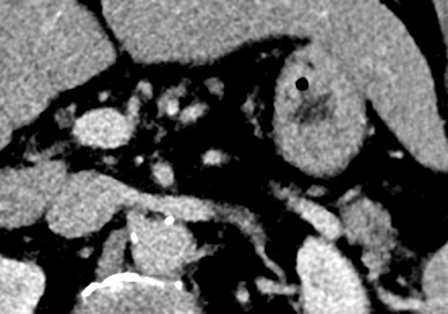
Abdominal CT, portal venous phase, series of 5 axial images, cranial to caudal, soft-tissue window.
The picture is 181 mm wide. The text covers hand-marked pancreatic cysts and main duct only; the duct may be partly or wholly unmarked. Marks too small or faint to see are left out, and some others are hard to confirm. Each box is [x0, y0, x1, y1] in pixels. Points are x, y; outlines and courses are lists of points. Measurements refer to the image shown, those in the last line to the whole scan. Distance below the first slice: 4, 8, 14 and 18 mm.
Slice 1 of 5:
A single pancreatic lesion appears as two separate cystic areas that join on other planes. They are listed from left to right on the picture. The first is about 5 mm. The second measures about 5 mm. First part at (375, 230). Second part at (399, 247).
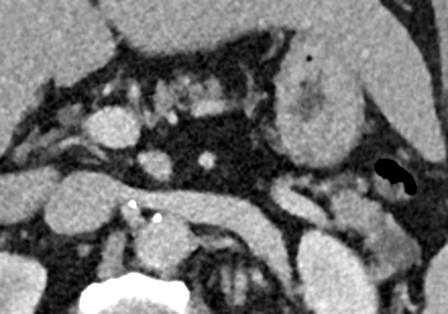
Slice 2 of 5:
A cyst is seen in the pancreas; it measures about 23 x 15 mm here. Outline of the cyst: 381,217 384,221 384,226 387,229 414,242 418,252 418,258 416,261 404,267 400,266 395,267 387,261 378,260 376,258 372,247 380,234 381,230 379,227 377,227 377,224.
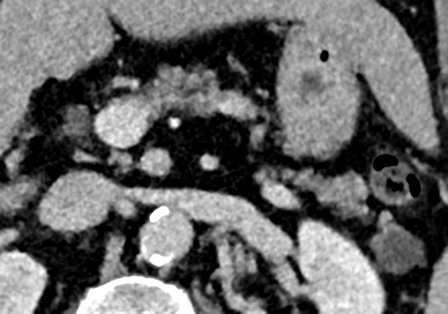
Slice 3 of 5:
This slice shows a cyst in the pancreas, about 20 by 17 mm. The edge of the cyst runs through 391,230 406,232 415,237 421,243 421,253 423,261 422,263 415,263 404,271 389,270 381,265 379,261 380,247 378,242 379,239 385,233.
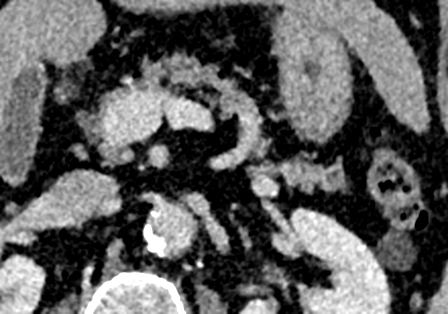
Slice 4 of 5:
A cyst is seen in the pancreas; it measures about 17 by 15 mm here. Outline of the cyst: 394,232 400,232 404,234 416,250 413,262 408,268 404,270 392,270 380,261 377,254 376,249 379,240.
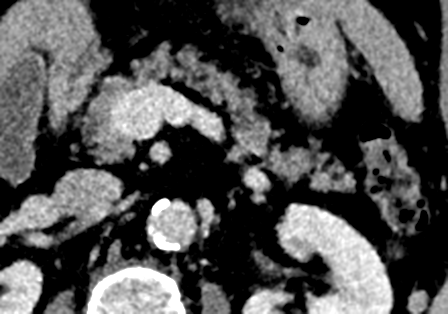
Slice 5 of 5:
This slice shows a cyst in the pancreas, about 8 by 7 mm. Outline of the cyst: 391,240 401,244 403,248 403,255 401,257 394,259 388,255 387,243.
Summary: Largest pancreatic cyst up to 31 mm.